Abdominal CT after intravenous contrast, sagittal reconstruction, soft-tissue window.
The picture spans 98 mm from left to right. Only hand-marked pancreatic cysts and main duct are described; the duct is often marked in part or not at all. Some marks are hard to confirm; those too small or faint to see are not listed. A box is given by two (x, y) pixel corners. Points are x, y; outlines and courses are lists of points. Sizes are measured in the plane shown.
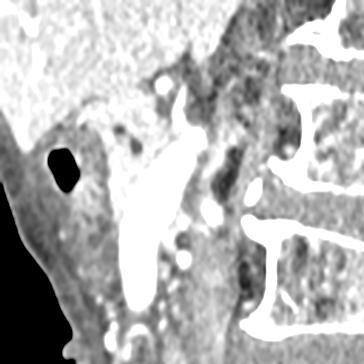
This plane shows a cystic lesion in the pancreas, about 4 mm. The main duct crosses this plane, about 4 mm wide. Cyst at (119, 129). Main duct at (136, 146).